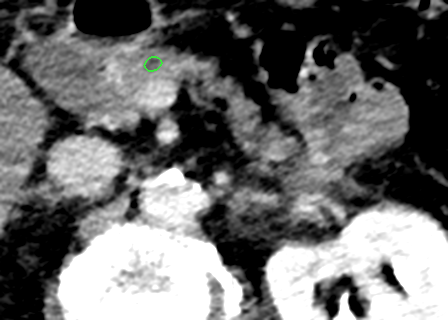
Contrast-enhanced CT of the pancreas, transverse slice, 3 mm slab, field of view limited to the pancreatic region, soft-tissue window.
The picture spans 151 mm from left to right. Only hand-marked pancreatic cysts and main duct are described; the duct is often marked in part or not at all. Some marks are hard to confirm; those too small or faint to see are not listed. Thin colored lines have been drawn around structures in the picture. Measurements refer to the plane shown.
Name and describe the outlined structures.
The green outline marks a pancreatic cyst. There is a pancreatic cyst, measuring about 6 x 4 mm on this slice.